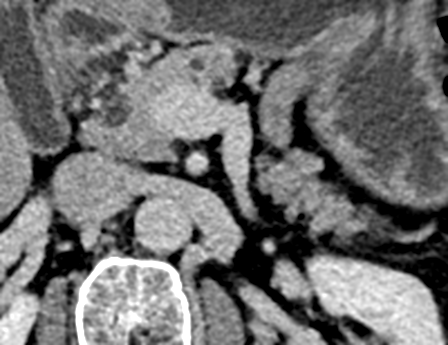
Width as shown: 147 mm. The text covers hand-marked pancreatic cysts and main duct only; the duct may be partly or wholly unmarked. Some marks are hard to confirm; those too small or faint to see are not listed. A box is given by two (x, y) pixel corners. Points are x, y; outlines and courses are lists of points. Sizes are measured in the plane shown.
Portal venous CT of the pancreas, axial slice, 3 mm thick, field of view limited to the pancreatic region, abdominal window (level 60, width 250 HU).
On this image: This slice does not pass through a cyst. The main pancreatic duct is cut across, about 4 mm wide. Main duct: (196, 64).
Impression: Main pancreatic duct up to about 4 mm in this view.